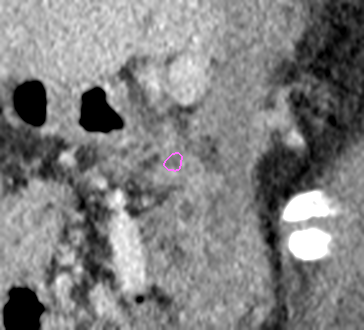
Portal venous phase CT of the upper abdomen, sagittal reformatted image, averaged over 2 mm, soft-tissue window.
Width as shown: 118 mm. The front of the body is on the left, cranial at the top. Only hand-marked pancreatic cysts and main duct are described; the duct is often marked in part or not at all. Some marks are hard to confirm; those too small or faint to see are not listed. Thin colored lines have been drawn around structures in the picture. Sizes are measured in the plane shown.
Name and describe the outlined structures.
The pink outline marks a pancreatic cyst. A cyst is seen in the pancreas; it measures about 6 by 5 mm here.